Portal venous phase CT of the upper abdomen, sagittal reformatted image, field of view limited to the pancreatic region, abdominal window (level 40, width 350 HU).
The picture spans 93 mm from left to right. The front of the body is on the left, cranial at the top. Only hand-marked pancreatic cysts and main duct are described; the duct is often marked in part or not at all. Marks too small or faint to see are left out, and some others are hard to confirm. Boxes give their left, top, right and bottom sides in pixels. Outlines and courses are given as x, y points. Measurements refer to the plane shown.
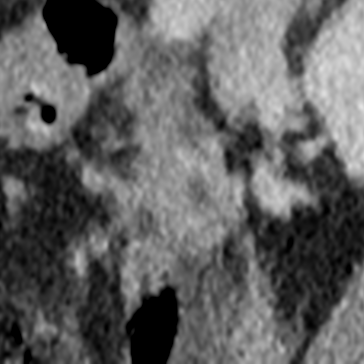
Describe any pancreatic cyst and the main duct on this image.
There is a pancreatic cystic lesion, measuring about 8 by 4 mm on this plane. It lies about 11 mm from the main duct. The main pancreatic duct is cut across, about 5 mm wide. Cyst: left=138, top=207, right=152, bottom=237. Main duct at (199, 193).